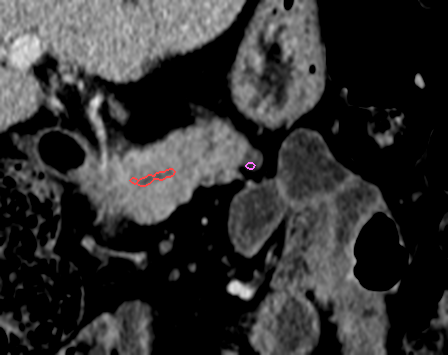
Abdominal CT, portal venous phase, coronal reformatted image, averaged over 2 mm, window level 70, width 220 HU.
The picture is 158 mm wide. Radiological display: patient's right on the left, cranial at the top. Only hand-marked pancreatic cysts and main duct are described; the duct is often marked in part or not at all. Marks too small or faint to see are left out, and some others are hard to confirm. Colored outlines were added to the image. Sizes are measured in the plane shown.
The pink outline marks a pancreatic cyst. The structure outlined in red is the main pancreatic duct. The main pancreatic duct runs in this plane for about 13 mm, about 3 mm in caliber.